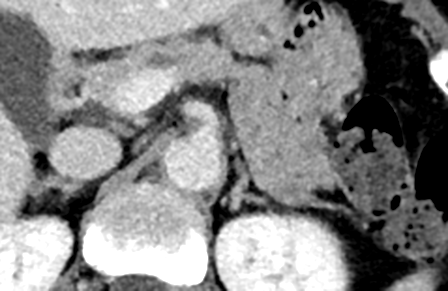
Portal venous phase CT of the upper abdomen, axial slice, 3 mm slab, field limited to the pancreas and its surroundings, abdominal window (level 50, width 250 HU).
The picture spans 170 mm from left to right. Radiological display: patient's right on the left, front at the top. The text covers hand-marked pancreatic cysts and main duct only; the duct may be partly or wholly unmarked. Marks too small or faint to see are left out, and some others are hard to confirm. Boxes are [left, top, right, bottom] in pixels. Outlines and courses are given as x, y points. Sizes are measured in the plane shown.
FINDINGS: No pancreatic cyst is seen on this slice. The main pancreatic duct is cut across, about 5 mm wide. Main duct at (157, 59).
Conclusion: Main duct up to about 5 mm wide where seen.